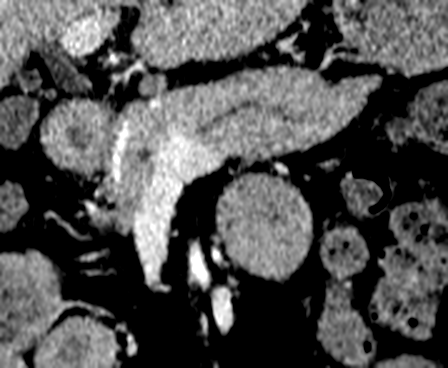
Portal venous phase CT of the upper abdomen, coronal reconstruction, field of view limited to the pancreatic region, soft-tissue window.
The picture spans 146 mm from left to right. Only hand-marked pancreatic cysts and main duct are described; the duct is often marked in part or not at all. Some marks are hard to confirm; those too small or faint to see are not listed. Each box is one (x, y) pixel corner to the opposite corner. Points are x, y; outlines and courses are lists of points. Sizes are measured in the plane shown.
- Cysts: No pancreatic cyst is seen on this plane.
- Main duct: The main duct is cut in six separate segments on this plane, about 3 mm wide.
- Position: Position of the first duct segment: (144, 154). Second duct segment: (217, 119). Third duct segment: (234, 110). Course of the fourth duct segment: 246,104 256,104. Fifth duct segment: (278, 109). Sixth duct segment at (285, 118).
- Impression: Main duct up to about 3 mm wide where seen.